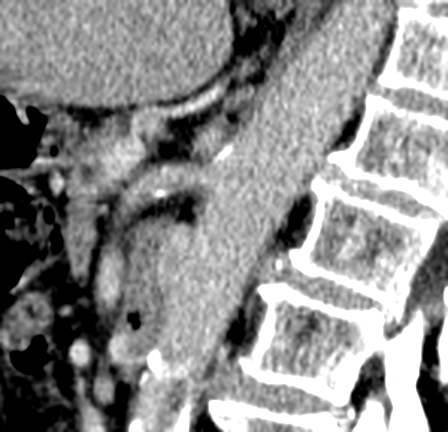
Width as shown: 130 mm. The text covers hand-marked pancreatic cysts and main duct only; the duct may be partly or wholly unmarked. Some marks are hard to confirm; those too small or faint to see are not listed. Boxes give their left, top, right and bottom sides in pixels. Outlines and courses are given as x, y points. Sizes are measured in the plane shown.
Abdominal CT, portal venous phase, sagittal reconstruction, averaged over 3 mm, field of view limited to the pancreatic region, window level 70, width 220 HU.
The main pancreatic duct is cut across, about 3 mm in diameter. Position of the main duct: (87, 171).